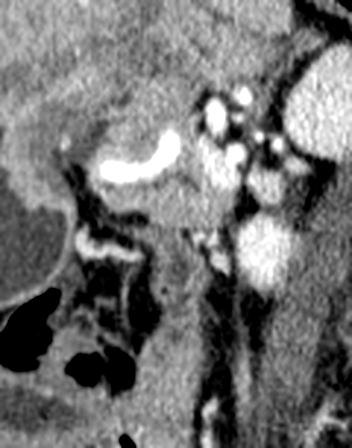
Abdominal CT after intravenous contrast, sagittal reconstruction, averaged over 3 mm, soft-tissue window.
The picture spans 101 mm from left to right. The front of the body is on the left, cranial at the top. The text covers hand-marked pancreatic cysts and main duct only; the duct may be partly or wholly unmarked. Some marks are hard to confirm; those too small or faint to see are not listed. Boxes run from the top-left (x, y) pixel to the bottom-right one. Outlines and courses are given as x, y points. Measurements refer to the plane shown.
No pancreatic cyst is seen on this plane. The main duct is cut in two separate segments on this plane, about 3 mm in diameter. Position of the first duct segment: (107, 187). The second duct segment runs through 140,187 168,179 195,187.